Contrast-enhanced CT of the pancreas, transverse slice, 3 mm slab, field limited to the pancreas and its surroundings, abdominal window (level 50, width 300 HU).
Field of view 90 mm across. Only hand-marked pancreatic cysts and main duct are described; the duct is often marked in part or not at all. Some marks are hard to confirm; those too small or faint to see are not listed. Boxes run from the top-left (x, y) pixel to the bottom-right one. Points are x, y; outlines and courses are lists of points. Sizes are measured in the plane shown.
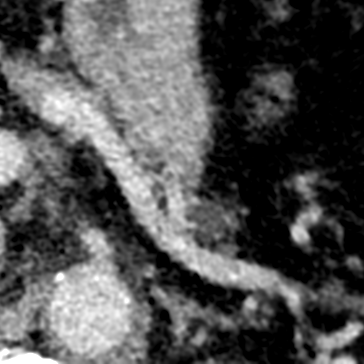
This slice shows a cyst in the pancreas, about 9 x 6 mm. It measures about 5 HU. Cyst at (187, 202) to (221, 228).